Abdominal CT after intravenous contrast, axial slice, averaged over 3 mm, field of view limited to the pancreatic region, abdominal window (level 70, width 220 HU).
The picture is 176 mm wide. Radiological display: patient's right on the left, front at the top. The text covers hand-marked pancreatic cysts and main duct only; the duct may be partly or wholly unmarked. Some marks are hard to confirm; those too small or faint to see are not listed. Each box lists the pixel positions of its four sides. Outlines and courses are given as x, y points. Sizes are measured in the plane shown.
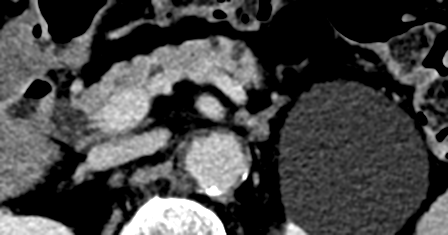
Two pancreatic cysts are seen on this slice. They are listed from left to right on the picture. The first is about 6 x 5 mm. The second measures about 7 x 5 mm. First cyst at left=209, top=36, right=220, bottom=49. Second cyst at left=231, top=44, right=244, bottom=60.